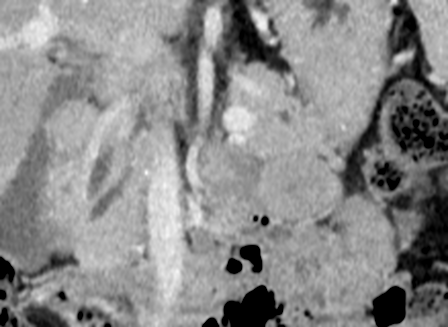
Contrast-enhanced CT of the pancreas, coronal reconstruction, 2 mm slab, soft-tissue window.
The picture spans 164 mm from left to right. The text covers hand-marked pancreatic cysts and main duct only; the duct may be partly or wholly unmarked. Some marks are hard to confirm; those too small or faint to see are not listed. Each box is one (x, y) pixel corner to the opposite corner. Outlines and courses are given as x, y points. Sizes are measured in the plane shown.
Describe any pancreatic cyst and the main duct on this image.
There is a pancreatic cyst, measuring about 12 by 9 mm on this plane. It measures about 45 HU. The main duct crosses this plane, about 4 mm in diameter. Cyst at (130, 108) to (159, 137). Position of the main duct: (284, 116).